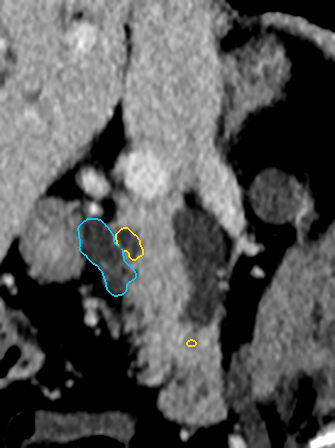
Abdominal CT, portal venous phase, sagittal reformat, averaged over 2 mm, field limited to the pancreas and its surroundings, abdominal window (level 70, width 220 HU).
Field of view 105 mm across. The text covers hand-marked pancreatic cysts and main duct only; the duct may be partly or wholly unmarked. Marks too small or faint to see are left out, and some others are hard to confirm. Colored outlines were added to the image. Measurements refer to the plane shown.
Findings: The structure outlined in blue is a cystic lesion of the pancreas. The yellow outline marks the main pancreatic duct. A cyst is seen in the pancreas; it measures about 2.6 x 1.1 cm here. It measures about 10 HU. It lies less than 1 mm from the main pancreatic duct on this image. The main pancreatic duct is cut across, about 7 mm in diameter.
Impression: Cyst in the pancreas. Main duct up to about 7 mm wide where seen.